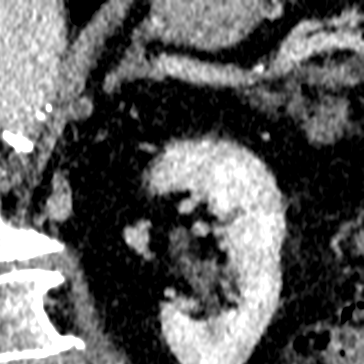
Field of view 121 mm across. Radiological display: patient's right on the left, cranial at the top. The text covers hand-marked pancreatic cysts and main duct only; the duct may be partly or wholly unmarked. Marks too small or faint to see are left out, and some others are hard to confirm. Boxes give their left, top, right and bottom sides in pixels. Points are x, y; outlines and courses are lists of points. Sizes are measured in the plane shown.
Abdominal CT after intravenous contrast, coronal reconstruction, 2 mm slab, field limited to the pancreas and its surroundings, abdominal window (level 50, width 300 HU).
{"cysts": "Pancreatic cystic lesion, about 8 x 5 mm in this plane. The picture's edge cuts through it.", "position": "The edge of the cyst runs through (348, 62) (363, 63) (363, 75) (358, 77) (348, 72) (341, 64).", "impression": "Cystic lesion in the pancreas."}